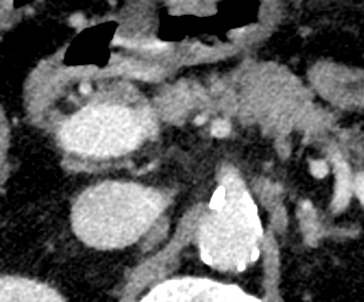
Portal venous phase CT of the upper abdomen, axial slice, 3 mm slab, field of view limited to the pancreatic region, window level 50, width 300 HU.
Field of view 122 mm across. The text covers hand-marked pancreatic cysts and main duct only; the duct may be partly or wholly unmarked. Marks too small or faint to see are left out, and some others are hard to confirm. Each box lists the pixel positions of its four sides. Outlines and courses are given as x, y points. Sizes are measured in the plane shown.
{"cysts": "Pancreatic cystic lesion, about 6 by 5 mm in this plane.", "position": "Position of the cyst: left=58, top=101, right=76, bottom=115.", "impression": "Pancreatic cystic lesion."}